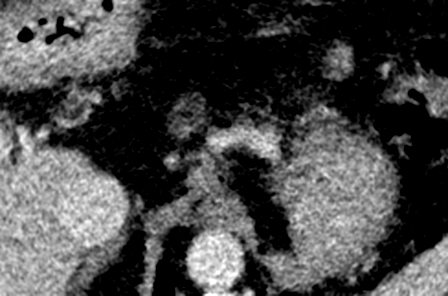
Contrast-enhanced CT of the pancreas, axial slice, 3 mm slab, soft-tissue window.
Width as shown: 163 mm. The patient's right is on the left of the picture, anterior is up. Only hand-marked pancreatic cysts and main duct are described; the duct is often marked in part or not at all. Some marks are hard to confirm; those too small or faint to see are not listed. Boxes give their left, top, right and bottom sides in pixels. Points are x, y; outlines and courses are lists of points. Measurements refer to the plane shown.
Two pancreatic cystic lesions are seen on this slice. From left to right on the picture: The first is about 17 by 13 mm. The second measures about 6 by 5 mm. The attenuation of the first is about -5 HU. The edge of the first cyst runs through (186, 95) (198, 96) (204, 102) (208, 118) (204, 123) (186, 127) (180, 133) (171, 132) (166, 126) (166, 119) (169, 110) (176, 99). Position of the second cyst: left=313, top=115, right=329, bottom=127.